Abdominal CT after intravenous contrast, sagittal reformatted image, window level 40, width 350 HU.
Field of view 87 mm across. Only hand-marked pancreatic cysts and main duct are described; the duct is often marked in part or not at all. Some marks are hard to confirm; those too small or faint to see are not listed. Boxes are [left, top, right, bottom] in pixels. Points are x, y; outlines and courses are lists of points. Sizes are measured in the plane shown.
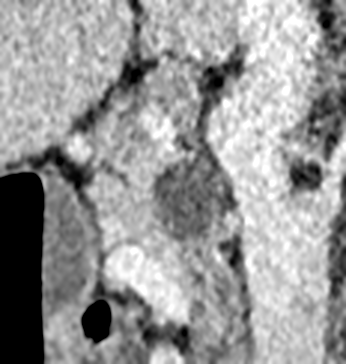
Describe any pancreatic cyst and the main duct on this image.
A cystic lesion is seen in the pancreas; it measures about 2.5 x 1.9 cm here. It measures about 5 HU, against about 105 HU in the tissue around it. It lies about 7 mm from the main duct. The main pancreatic duct is cut across, about 3 mm wide. Cyst at [152, 151, 223, 247]. Main duct at (122, 177).